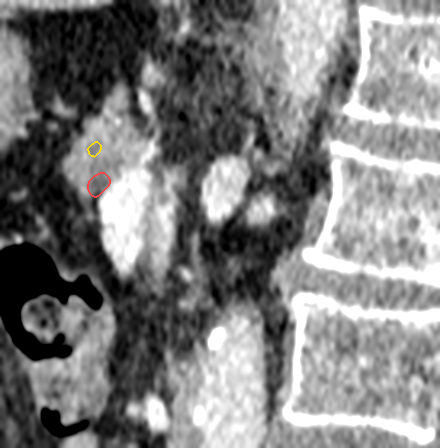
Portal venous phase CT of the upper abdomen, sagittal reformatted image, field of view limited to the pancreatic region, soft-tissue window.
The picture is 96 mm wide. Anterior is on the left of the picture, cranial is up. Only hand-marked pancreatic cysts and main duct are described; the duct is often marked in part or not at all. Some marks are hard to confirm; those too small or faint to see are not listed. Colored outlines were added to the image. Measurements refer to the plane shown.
Description: The structure outlined in red is a cystic lesion of the pancreas. The yellow outline marks the main pancreatic duct. A cystic lesion is seen in the pancreas; it measures about 5 mm here. The main duct crosses this plane, about 2 mm wide.
Impression: Pancreatic cystic lesion. Main pancreatic duct up to about 2 mm in this view.